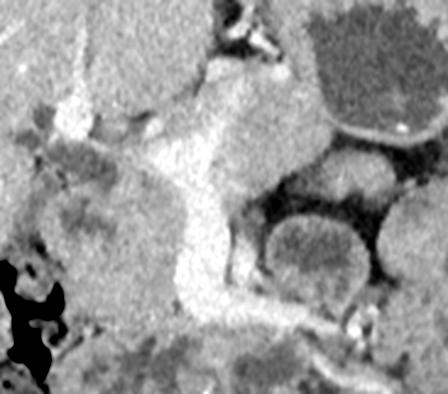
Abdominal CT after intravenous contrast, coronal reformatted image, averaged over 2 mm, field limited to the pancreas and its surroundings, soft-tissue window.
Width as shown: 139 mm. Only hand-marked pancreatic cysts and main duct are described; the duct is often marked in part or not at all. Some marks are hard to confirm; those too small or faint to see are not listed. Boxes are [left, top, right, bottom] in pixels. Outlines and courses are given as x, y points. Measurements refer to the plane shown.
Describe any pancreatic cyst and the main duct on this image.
This plane does not pass through a cyst. The main pancreatic duct is cut across, about 3 mm wide. Position of the main duct: (145, 183).